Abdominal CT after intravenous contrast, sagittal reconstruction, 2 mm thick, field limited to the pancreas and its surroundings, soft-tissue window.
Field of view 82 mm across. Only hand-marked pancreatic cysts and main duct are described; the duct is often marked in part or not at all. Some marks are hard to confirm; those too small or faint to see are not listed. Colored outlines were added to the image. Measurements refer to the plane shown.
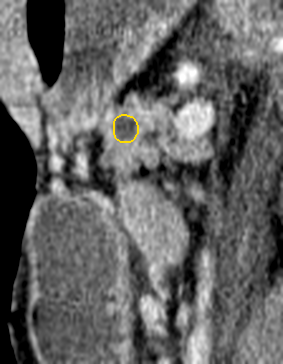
The structure outlined in yellow is a cystic lesion of the pancreas. This plane shows a cyst in the pancreas, about 8 by 7 mm. Its attenuation is about 10 HU.